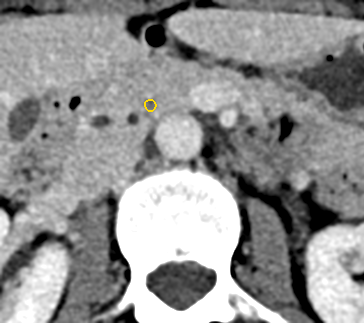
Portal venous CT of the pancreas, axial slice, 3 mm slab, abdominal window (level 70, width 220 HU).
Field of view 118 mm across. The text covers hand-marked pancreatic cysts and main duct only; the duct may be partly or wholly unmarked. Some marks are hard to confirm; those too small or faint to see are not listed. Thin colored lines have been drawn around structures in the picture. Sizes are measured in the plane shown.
{"outlines": "The yellow outline marks a pancreatic cyst.", "cysts": "A cyst is seen in the pancreas; it measures about 3 mm here.", "impression": "Pancreatic cyst."}